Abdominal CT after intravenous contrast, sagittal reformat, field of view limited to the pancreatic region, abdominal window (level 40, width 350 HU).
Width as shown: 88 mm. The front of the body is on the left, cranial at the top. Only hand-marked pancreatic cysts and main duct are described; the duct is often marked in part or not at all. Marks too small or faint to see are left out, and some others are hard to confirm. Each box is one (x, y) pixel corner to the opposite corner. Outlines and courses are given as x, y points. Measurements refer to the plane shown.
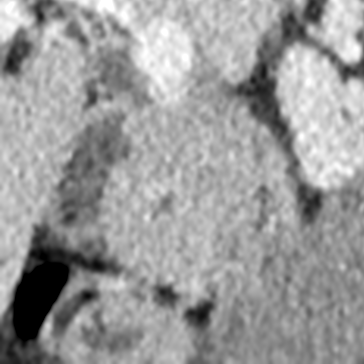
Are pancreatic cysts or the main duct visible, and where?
Pancreatic cystic lesion, about 4 mm in this plane. Cyst at (166, 201).